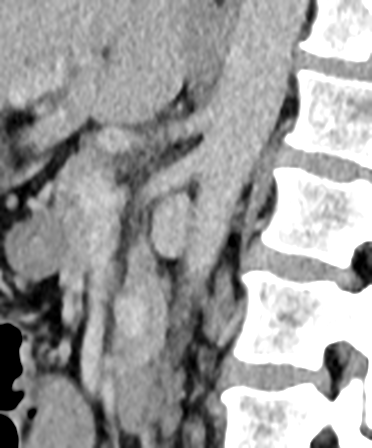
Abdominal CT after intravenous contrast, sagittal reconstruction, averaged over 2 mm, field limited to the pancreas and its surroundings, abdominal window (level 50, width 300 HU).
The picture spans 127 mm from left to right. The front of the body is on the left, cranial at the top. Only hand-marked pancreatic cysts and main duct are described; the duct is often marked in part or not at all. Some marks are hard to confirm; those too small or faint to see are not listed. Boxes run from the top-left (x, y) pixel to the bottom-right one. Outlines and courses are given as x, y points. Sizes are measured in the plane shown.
- Main duct: The main pancreatic duct is cut across, about 3 mm wide.
- Position: Main duct at (69, 202).
- Impression: Main duct up to about 3 mm wide where seen.